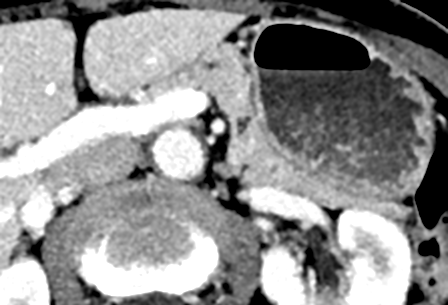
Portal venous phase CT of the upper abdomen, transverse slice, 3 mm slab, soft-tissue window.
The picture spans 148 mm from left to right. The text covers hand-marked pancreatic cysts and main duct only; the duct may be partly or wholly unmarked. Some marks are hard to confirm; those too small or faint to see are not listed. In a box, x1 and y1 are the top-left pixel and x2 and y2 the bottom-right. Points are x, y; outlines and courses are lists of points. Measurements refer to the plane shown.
- Cysts: Pancreatic cystic lesion, about 6 x 4 mm in this plane.
- Main duct: The main pancreatic duct is cut across, about 3 mm in diameter.
- Position: Cyst at x1=237 y1=118 x2=249 y2=132. Main duct at (211, 65).
- Impression: Cystic lesion in the pancreas. Main duct up to about 3 mm wide where seen.